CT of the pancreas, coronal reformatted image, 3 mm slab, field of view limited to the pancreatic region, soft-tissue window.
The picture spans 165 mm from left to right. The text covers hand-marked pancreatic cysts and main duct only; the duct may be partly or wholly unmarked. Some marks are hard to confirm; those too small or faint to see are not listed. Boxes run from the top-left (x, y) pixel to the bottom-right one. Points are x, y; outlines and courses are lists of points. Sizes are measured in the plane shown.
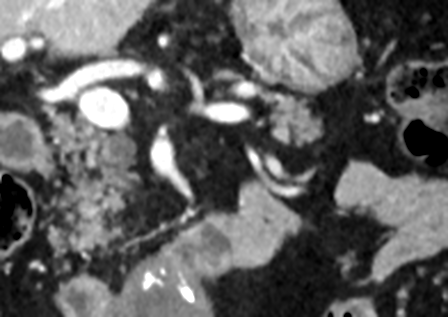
- Cysts: This plane shows a cystic lesion in the pancreas, about 1.6 x 1.1 cm.
- Measurements: Its attenuation is about 30 HU.
- Position: The edge of the cyst runs through 118,135 122,135 126,140 132,143 134,147 132,152 133,164 132,166 124,169 120,176 118,175 114,167 106,166 103,161 105,155 111,150 109,140.
- Impression: Pancreatic cystic lesion.